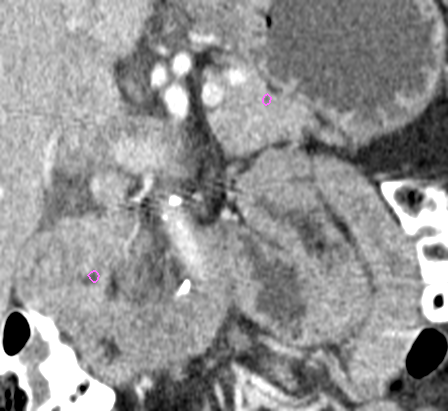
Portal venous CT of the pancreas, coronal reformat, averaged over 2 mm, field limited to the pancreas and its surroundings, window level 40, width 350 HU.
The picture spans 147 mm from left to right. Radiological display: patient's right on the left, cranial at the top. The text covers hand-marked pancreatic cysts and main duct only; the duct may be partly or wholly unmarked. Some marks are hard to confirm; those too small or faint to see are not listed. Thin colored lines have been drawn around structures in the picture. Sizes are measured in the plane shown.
- Outlines: The structure outlined in pink is the main pancreatic duct.
- Cysts: No pancreatic cyst is seen on this plane.
- Main duct: The main pancreatic duct meets this plane in two places, about 3 mm in caliber.
- Impression: Main pancreatic duct up to about 3 mm in this view.